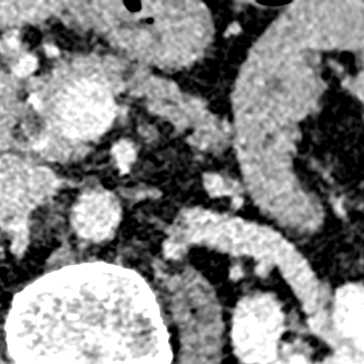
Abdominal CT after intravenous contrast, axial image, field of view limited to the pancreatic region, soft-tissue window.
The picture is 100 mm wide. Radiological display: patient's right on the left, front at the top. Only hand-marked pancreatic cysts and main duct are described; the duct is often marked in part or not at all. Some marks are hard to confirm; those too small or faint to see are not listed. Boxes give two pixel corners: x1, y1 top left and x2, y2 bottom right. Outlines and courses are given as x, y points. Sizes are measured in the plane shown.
This slice shows a cyst in the pancreas, about 5 mm. The main pancreatic duct is cut across, about 2 mm in diameter. Cyst at (127, 72). Position of the main duct: (166, 101).